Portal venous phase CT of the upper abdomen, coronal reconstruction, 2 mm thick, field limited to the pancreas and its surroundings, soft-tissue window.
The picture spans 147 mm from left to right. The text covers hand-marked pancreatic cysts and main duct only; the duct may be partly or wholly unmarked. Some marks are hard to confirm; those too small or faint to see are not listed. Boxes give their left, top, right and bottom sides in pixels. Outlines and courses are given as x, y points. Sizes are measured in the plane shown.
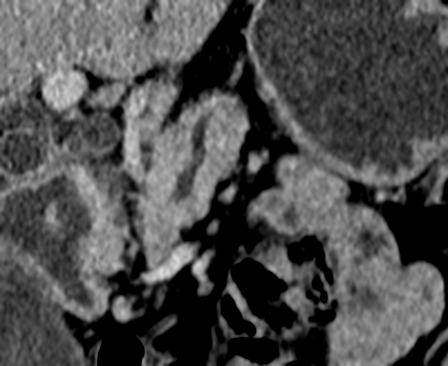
No pancreatic cyst is seen on this plane. The main duct can be followed for about 30 mm on this plane, about 5 mm in diameter. The main duct runs through (178, 198) (187, 175) (198, 143) (203, 120).